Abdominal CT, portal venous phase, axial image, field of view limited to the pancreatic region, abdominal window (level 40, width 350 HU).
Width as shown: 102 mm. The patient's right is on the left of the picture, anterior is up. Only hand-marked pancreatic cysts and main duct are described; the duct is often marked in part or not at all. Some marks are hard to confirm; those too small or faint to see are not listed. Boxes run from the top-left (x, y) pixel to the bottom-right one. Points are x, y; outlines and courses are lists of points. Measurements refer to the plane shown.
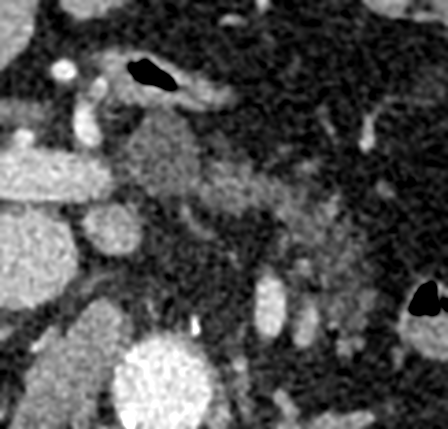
Pancreatic cyst, about 20 by 15 mm in this plane. It measures about 10 HU. Outline of the cyst: 163,113 174,115 189,130 196,150 198,175 195,183 185,191 161,197 148,192 141,183 133,167 131,149 133,140 145,120 153,114.